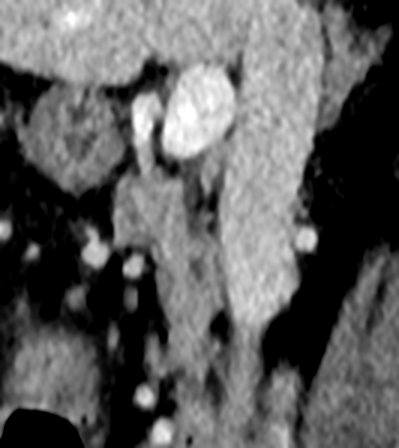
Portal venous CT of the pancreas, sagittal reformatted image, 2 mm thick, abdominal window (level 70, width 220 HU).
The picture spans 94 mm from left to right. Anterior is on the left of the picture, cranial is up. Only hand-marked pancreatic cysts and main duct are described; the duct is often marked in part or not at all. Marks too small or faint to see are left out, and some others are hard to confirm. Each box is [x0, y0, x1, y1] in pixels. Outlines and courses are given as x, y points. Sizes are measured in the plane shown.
Findings: The main duct crosses this plane, about 3 mm wide. Main duct: (194, 265).
Impression: Main duct up to about 3 mm wide where seen.